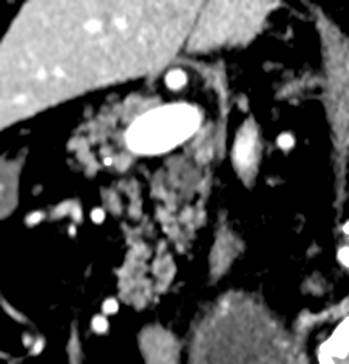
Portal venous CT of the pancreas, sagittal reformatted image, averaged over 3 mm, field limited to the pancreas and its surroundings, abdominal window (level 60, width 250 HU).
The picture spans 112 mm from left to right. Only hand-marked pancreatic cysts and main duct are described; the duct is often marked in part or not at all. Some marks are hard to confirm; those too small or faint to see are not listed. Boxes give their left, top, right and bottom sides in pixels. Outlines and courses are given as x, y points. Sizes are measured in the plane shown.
A cystic lesion is seen in the pancreas; it measures about 1.5 x 1.0 cm here. Its attenuation is about 35 HU; the surrounding tissue measures about 30 HU. The edge of the cyst runs through (177, 157) (182, 157) (185, 163) (199, 178) (187, 201) (182, 199) (173, 190) (170, 182) (174, 174) (172, 163).